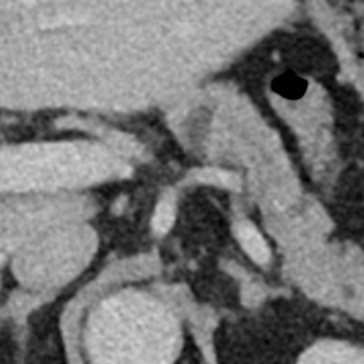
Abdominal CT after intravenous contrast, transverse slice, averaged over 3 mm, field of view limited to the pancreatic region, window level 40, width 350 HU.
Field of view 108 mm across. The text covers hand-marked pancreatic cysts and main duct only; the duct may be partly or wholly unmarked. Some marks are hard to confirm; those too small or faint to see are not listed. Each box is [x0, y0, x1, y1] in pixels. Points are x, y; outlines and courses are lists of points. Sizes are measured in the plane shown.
Findings: Pancreatic cyst, about 17 x 9 mm in this plane. It measures about 5 HU. The main pancreatic duct meets this plane in two places, about 3 mm in diameter. Outline of the cyst: 200,105 214,107 214,113 209,123 210,132 204,144 206,153 206,158 204,160 196,158 187,151 185,147 185,130 182,125 189,112. First duct segment: (243, 134). Second duct segment: (268, 160).
Impression: Pancreatic cyst. Main pancreatic duct up to about 3 mm in this view.